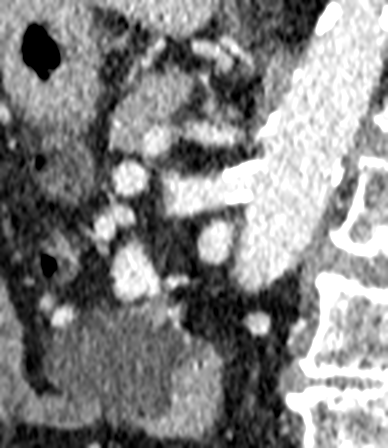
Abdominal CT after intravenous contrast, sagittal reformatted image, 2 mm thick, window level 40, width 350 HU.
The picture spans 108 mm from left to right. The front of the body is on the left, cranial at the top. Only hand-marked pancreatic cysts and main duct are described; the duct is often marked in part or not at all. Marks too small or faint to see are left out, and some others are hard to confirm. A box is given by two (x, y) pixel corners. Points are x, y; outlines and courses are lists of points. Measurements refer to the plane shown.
{"cysts": "This plane shows a cystic lesion in the pancreas, about 41 x 29 mm.", "measurements": "It measures about 10 HU.", "position": "Outline of the cyst: (89, 308) (119, 309) (128, 314) (143, 317) (159, 329) (181, 331) (180, 356) (189, 364) (189, 367) (171, 381) (170, 403) (167, 410) (152, 412) (143, 418) (130, 417) (122, 412) (107, 411) (94, 398) (79, 401) (63, 395) (45, 377) (43, 356) (55, 327) (67, 326) (76, 322).", "impression": "Cystic lesion in the pancreas."}